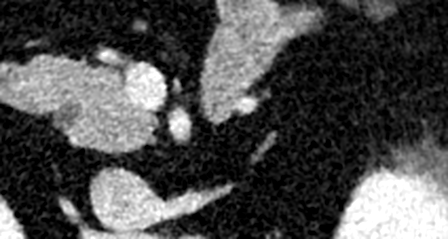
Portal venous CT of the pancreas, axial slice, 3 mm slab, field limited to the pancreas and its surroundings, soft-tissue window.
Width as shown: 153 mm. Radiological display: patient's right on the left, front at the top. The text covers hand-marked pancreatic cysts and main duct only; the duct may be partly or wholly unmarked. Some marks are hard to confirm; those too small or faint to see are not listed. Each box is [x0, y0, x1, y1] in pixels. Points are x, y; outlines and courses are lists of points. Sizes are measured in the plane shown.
There is a pancreatic cystic lesion, measuring about 10 x 8 mm on this slice. Its attenuation is about 20 HU. Outline of the cyst: 69,102 77,103 79,105 80,115 73,123 65,124 59,122 55,116 59,107 62,104.